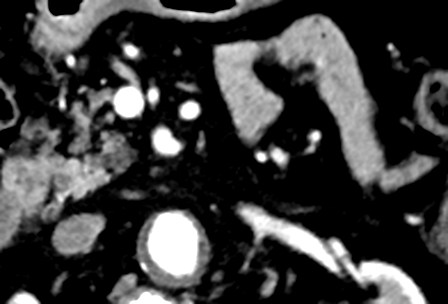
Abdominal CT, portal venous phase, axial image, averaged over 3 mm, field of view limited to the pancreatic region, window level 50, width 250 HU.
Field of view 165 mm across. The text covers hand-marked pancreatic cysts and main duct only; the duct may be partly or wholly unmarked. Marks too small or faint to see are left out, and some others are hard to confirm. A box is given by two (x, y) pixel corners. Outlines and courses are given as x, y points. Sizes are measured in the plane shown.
{"cysts": "A cyst is seen in the pancreas; it measures about 10 x 7 mm here.", "position": "Cyst: (104, 150)-(129, 168).", "impression": "Pancreatic cyst."}